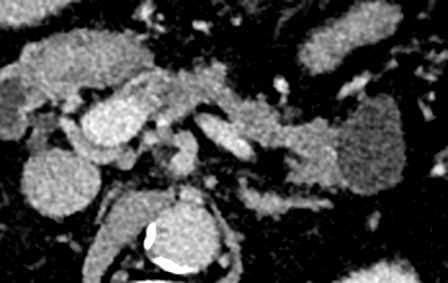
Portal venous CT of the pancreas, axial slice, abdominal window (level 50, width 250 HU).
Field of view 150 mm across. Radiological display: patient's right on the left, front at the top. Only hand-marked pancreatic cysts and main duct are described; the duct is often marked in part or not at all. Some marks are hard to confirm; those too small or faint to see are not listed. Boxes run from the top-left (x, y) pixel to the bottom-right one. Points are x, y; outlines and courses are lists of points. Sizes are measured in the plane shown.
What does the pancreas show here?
There is a pancreatic cystic lesion, measuring about 33 x 24 mm on this slice. Its attenuation is about 0 HU. The edge of the cyst runs through 382,94 389,96 398,107 401,119 400,124 403,131 405,163 394,181 366,190 356,187 346,180 340,173 337,164 337,133 348,115 364,98.